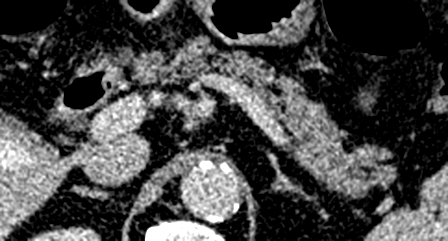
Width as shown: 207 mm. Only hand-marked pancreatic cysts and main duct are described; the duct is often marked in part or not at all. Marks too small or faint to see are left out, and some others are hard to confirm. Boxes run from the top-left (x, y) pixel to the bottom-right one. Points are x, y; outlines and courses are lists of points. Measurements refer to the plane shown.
Contrast-enhanced CT of the pancreas, axial image, field of view limited to the pancreatic region, window level 50, width 300 HU.
Description: This slice shows a cyst in the pancreas, about 9 x 7 mm. Cyst at (117, 48) to (131, 64).
Impression: Cyst in the pancreas.